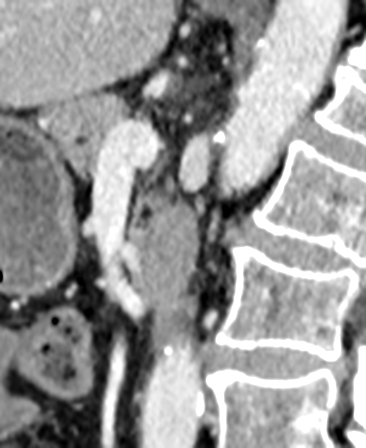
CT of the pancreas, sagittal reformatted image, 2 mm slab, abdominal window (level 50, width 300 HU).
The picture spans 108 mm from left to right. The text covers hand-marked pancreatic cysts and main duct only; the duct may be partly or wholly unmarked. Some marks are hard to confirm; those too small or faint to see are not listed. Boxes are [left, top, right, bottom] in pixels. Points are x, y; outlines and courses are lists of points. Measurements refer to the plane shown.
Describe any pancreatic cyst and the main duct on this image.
This plane shows a cyst in the pancreas, about 3 mm. Position of the cyst: (81, 140).